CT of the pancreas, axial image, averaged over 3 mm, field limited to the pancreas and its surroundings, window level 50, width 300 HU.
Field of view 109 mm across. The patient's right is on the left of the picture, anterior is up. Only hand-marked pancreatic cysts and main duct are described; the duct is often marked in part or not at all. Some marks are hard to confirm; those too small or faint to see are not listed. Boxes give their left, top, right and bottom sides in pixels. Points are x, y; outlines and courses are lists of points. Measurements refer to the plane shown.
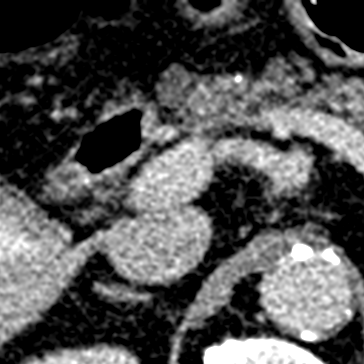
There is a pancreatic cystic lesion, measuring about 12 x 10 mm on this slice. Its attenuation is about 15 HU. Position of the cyst: left=159, top=66, right=194, bottom=104.